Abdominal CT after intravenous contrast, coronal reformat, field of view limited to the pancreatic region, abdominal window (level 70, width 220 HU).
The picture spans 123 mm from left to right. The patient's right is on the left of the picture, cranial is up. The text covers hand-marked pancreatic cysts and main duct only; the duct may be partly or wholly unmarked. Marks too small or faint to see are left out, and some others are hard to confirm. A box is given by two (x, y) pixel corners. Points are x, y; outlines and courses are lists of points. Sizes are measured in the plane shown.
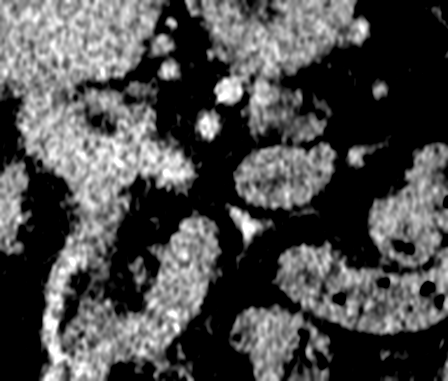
FINDINGS: A cystic lesion is seen in the pancreas; it measures about 8 by 6 mm here. Outline of the cyst: (281, 90) (289, 90) (294, 93) (295, 112) (291, 118) (278, 116) (275, 113) (274, 107).
IMPRESSION: Cystic lesion in the pancreas.